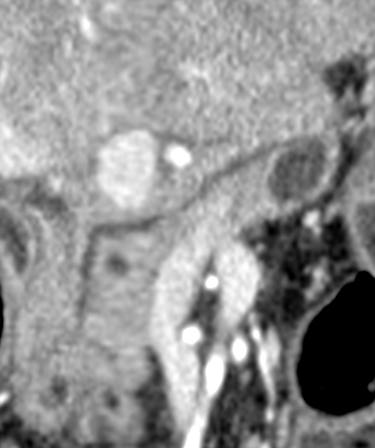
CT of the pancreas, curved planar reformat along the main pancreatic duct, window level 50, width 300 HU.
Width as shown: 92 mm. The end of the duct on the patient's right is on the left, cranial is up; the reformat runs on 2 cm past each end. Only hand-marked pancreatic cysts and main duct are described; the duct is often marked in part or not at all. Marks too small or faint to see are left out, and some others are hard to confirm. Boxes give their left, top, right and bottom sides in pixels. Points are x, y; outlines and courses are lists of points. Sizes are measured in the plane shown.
Findings: Two pancreatic cystic lesions are seen on this reformat. From left to right on the picture: The first is about 7 by 5 mm. The first lies caudal to the duct, in the left third of the reformat. The second measures about 19 by 12 mm. On the reformat the second is in the right third, caudal to the duct. The attenuation of the second is about 10 HU; the surrounding tissue measures about 75 HU. The second lies less than 1 mm from the main pancreatic duct on this image. The main pancreatic duct runs in this plane for about 75 mm, about 3 mm in diameter. First cyst: left=106, top=252, right=127, bottom=277. Outline of the second cyst: (309, 139) (319, 141) (324, 151) (325, 161) (318, 181) (299, 201) (280, 206) (270, 193) (269, 177) (271, 172) (282, 155). The main duct runs through (81, 308) (90, 251) (138, 224) (199, 195) (245, 161) (297, 141).
Conclusion: Two pancreatic cysts in this view. Main pancreatic duct up to about 3 mm in this view.